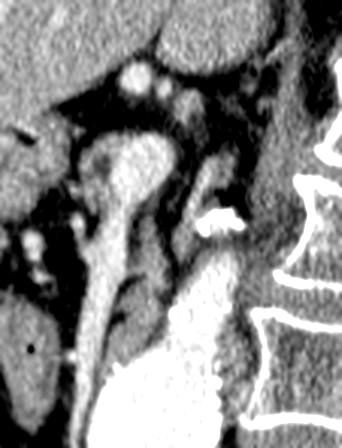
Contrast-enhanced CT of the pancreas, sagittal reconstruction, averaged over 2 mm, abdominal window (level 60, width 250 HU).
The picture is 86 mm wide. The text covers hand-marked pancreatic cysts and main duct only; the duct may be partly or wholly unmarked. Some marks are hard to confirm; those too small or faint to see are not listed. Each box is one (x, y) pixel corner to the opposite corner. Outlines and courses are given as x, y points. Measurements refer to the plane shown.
On this image: No pancreatic cyst is seen on this plane. The main duct crosses this plane, about 4 mm in caliber. Main duct at (101, 163).
Impression: Main pancreatic duct up to about 4 mm in this view.